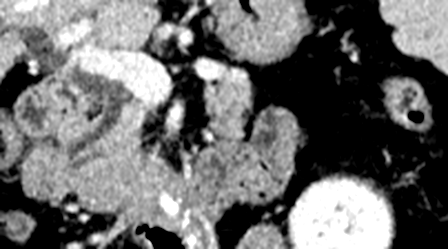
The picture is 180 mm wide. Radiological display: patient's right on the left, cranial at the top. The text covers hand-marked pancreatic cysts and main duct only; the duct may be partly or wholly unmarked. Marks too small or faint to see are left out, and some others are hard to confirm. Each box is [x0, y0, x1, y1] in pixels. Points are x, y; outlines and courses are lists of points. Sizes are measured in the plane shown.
CT of the pancreas, coronal reformat, averaged over 3 mm, window level 50, width 250 HU.
- Cysts: This plane does not pass through a cyst.
- Main duct: The main duct is cut in two separate segments on this plane, 2 to 4 mm in caliber.
- Position: The first duct segment runs through 74,165 98,154. Second duct segment at (228, 111).
- Impression: Main pancreatic duct up to about 4 mm in this view.